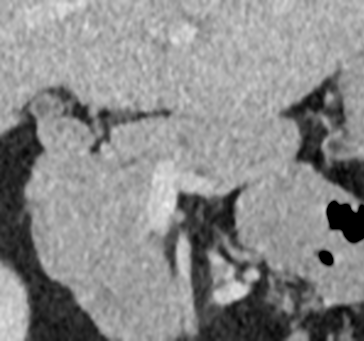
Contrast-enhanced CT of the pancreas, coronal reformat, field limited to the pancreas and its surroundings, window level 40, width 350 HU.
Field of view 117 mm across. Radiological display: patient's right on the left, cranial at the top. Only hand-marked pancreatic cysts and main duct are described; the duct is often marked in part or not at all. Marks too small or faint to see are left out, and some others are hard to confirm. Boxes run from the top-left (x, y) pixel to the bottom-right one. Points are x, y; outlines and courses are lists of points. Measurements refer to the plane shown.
A cyst is seen in the pancreas; it measures about 5 mm here. Cyst at (182, 139).